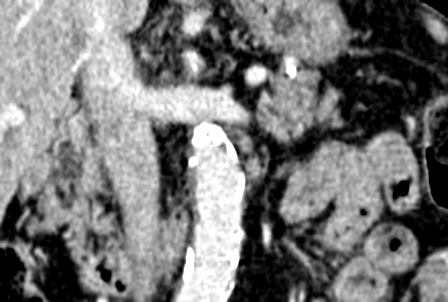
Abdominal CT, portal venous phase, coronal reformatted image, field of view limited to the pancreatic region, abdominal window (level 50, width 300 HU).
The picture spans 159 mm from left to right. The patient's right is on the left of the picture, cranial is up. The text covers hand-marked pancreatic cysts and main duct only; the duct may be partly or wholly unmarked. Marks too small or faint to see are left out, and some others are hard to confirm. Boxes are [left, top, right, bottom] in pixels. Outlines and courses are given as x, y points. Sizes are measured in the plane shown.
A cyst is seen in the pancreas; it measures about 11 by 8 mm here. It measures about 10 HU. The main pancreatic duct is cut across, about 2 mm wide. Outline of the cyst: 68,155 78,156 80,163 78,178 68,183 62,181 57,174 57,169 63,162 64,158. Main duct: (300, 99).